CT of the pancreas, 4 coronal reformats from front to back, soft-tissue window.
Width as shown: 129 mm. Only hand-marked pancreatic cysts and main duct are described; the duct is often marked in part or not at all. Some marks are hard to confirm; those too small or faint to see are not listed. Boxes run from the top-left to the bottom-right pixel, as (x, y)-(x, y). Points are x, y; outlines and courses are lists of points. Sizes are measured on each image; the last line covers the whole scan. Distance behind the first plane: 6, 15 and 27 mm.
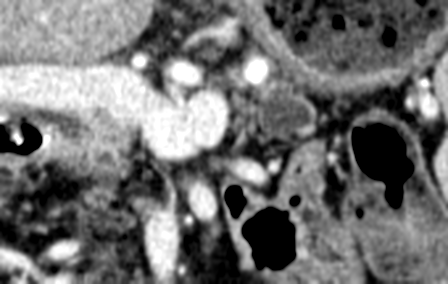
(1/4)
A cyst is seen in the pancreas; it measures about 1.4 x 1.1 cm here. It measures about 5 HU. Cyst: (261, 97)-(309, 133).
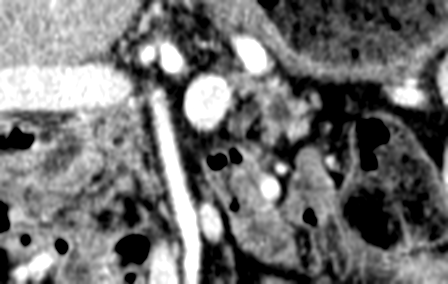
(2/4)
Pancreatic cyst, about 8 x 6 mm in this plane. Cyst: (270, 96)-(292, 119).
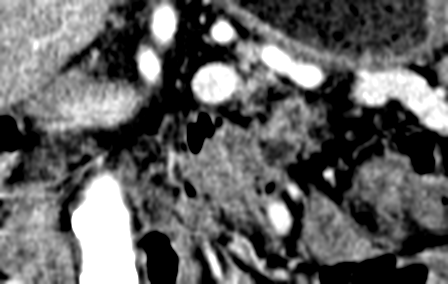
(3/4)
There is a pancreatic cyst, measuring about 5 mm on this plane. Cyst: (276, 146).
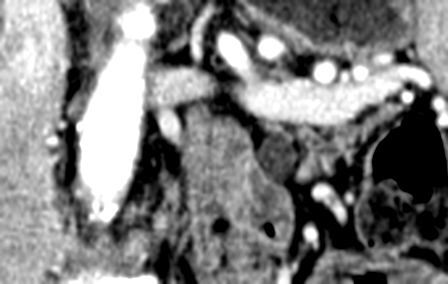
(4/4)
This plane shows a cyst in the pancreas, about 14 by 9 mm. It measures about 10 HU. Cyst: (261, 135)-(292, 179).
Conclusion: Two cystic lesions of the pancreas, the largest 20 mm.